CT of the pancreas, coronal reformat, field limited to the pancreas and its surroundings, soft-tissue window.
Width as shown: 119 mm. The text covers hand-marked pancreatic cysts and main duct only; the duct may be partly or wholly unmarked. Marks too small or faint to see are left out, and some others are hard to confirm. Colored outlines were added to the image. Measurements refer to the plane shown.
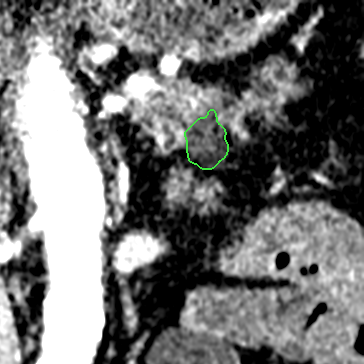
- Outlines: The structure outlined in green is a cystic lesion of the pancreas.
- Cysts: A cyst is seen in the pancreas; it measures about 1.9 x 1.4 cm here.
- Measurements: It measures about 10 HU.
- Impression: Pancreatic cyst, up to 19 mm.